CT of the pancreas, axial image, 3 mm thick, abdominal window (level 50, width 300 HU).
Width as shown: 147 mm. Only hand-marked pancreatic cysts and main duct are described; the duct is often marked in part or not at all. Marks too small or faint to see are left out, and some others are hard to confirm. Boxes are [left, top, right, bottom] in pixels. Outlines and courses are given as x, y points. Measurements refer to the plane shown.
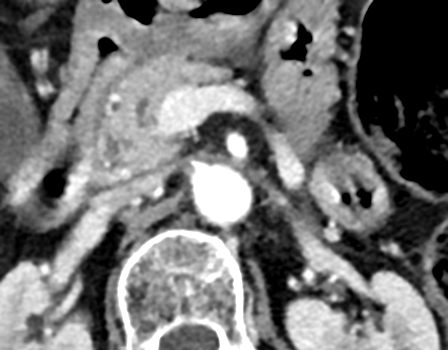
The main duct crosses this plane, about 3 mm in diameter. Main duct at (143, 103).